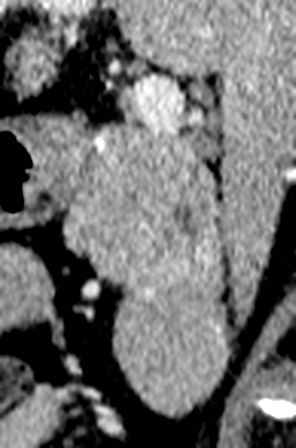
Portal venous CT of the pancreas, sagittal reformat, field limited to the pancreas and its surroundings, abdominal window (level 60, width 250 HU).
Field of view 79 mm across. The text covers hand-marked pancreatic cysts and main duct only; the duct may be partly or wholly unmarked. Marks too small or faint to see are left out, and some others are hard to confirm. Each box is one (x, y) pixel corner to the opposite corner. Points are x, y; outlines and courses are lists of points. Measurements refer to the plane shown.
Description: The main pancreatic duct is cut across, about 4 mm in caliber. Main duct: (183, 216).
Conclusion: Main pancreatic duct up to about 4 mm in this view.